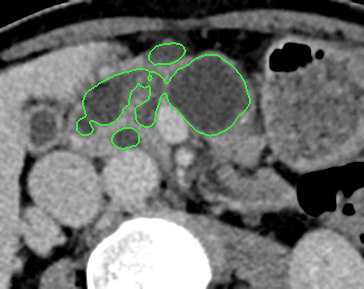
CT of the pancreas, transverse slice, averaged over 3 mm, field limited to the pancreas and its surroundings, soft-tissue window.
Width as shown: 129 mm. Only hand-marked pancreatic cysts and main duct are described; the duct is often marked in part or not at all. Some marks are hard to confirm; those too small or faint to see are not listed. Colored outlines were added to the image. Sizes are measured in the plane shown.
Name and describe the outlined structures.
The green outline marks a pancreatic cyst. One pancreatic cystic lesion appears as three separate parts on this slice. They are listed from left to right, the upper first where one lies above another. The first measures about 9 x 6 mm. The second is about 12 by 7 mm. The third is about 6.2 x 2.8 cm. The first measures about 15 HU. The attenuation of the second is about 15 HU. The attenuation of the third is about 10 HU; the surrounding tissue measures about 65 HU.